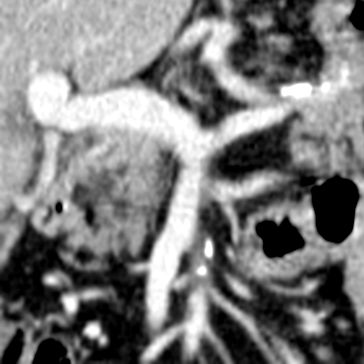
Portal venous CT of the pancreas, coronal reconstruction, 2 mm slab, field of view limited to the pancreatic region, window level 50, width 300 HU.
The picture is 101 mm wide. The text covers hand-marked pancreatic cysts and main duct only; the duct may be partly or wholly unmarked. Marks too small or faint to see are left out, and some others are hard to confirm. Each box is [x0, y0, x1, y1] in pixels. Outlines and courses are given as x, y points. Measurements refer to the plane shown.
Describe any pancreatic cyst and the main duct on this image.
There is a pancreatic cyst, measuring about 11 by 7 mm on this plane. Its attenuation is about 10 HU; the surrounding tissue measures about 65 HU. The main duct crosses this plane, about 3 mm wide. Outline of the cyst: 102,177 113,182 112,195 97,205 92,205 81,200 82,186. Main duct at (349, 126).